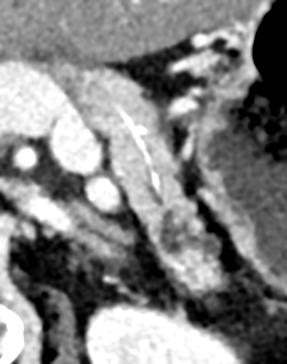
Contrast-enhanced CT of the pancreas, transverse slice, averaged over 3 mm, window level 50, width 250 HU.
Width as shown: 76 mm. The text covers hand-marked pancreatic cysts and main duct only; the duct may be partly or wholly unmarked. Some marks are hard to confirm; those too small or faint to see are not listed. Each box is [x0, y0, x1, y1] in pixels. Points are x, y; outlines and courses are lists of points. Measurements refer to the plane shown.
This slice shows a cystic lesion in the pancreas, about 8 by 4 mm. A 20 mm stretch of the main pancreatic duct lies in the plane, 3 to 5 mm in diameter. Cyst at [191, 236, 217, 253]. The main duct runs through 151,188 168,217 175,248.